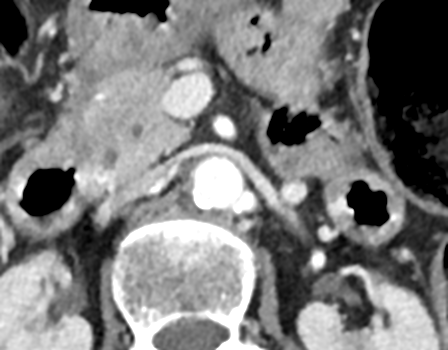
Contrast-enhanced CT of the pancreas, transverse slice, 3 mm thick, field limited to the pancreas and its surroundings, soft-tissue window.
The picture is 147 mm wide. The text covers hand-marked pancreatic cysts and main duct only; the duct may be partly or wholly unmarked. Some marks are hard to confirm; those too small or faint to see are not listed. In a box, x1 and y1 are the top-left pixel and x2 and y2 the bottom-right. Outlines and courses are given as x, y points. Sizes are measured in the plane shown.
- Cysts: This slice does not pass through a cyst.
- Main duct: The main duct crosses this plane, about 3 mm in caliber.
- Position: Position of the main duct: (136, 131).
- Impression: Main duct up to about 3 mm wide where seen.